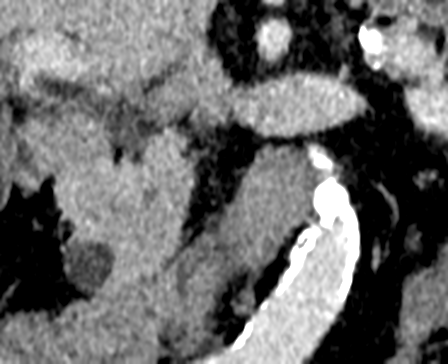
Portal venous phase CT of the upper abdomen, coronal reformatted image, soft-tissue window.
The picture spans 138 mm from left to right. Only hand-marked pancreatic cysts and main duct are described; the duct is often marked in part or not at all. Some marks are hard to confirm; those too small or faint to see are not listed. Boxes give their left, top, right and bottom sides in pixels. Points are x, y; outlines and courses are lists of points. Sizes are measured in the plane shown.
Description: Pancreatic cystic lesion, about 17 by 16 mm in this plane. Its attenuation is about 10 HU. Cyst at left=64, top=242, right=115, bottom=291.
IMPRESSION: Pancreatic cystic lesion, up to 17 mm.